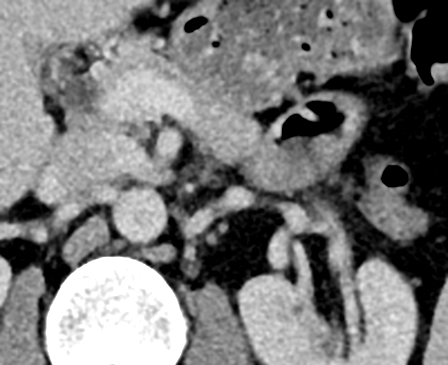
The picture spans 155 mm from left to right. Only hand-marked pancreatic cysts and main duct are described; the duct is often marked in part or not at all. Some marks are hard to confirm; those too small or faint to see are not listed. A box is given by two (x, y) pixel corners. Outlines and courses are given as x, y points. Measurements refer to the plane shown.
CT of the pancreas, transverse slice, 4 mm slab, field of view limited to the pancreatic region, abdominal window (level 50, width 250 HU).
- Cysts: This slice does not pass through a cyst.
- Main duct: The main pancreatic duct is cut across, about 3 mm in diameter.
- Position: Main duct at (169, 75).
- Impression: Main pancreatic duct up to about 3 mm in this view.